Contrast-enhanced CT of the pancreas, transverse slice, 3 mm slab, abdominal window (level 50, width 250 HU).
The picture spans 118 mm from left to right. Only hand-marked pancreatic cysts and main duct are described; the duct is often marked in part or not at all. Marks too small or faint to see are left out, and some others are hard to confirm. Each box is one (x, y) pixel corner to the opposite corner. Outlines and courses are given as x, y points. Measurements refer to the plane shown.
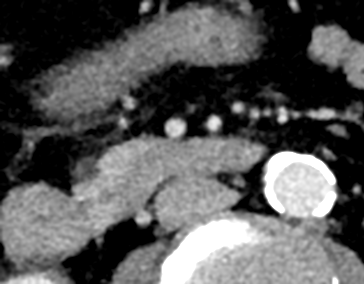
Findings: This slice shows a cystic lesion in the pancreas, about 10 by 7 mm. Outline of the cyst: 89,155 95,158 98,171 91,181 82,182 77,179 79,173 78,163 82,158.
Impression: Cystic lesion in the pancreas.